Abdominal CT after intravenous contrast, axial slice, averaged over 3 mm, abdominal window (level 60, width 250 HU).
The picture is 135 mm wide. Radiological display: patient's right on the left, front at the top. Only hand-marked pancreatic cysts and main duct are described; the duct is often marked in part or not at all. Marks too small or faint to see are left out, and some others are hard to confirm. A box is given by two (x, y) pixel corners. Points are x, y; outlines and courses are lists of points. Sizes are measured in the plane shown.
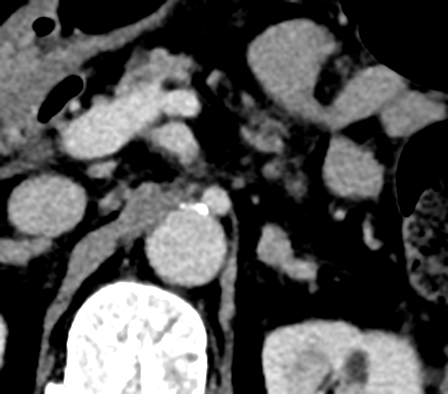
Two pancreatic cysts are seen on this slice. They are listed from left to right on the picture. The first measures about 8 x 5 mm. The second measures about 4 mm. The main duct crosses this plane, about 2 mm in diameter. First cyst: (128, 51)-(148, 69). Second cyst: (273, 130). Position of the main duct: (137, 78).